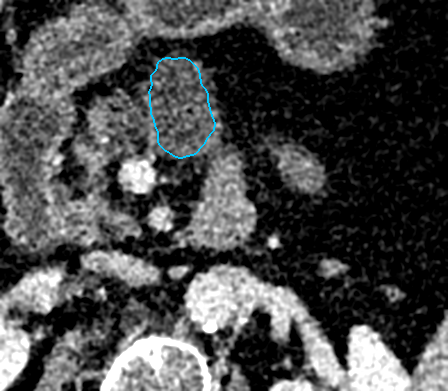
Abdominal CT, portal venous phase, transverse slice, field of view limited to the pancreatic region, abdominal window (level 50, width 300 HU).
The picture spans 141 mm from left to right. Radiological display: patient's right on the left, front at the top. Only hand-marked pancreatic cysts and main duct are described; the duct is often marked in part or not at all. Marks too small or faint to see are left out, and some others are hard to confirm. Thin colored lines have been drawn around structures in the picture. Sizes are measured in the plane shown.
Findings: The blue outline marks a pancreatic cyst. A cyst is seen in the pancreas; it measures about 31 by 18 mm here.
Conclusion: Pancreatic cyst.